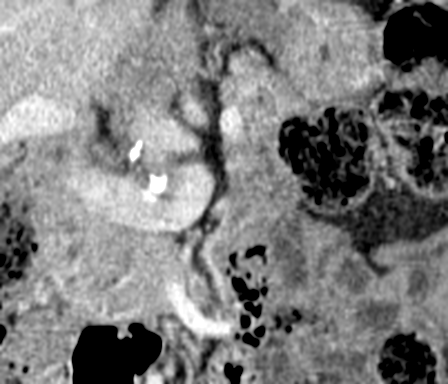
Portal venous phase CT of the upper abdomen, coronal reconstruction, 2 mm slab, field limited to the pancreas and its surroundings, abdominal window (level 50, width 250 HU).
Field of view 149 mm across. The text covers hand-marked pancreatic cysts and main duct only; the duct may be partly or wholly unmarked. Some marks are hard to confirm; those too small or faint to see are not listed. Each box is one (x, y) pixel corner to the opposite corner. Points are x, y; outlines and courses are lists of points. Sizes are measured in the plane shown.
This plane does not pass through a cyst. The main pancreatic duct is cut across, about 3 mm in diameter. Position of the main duct: (262, 98).